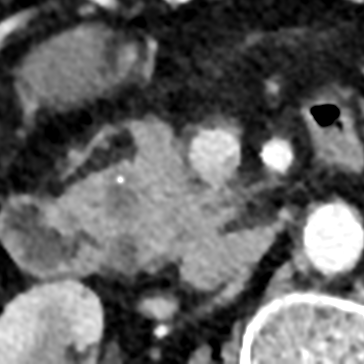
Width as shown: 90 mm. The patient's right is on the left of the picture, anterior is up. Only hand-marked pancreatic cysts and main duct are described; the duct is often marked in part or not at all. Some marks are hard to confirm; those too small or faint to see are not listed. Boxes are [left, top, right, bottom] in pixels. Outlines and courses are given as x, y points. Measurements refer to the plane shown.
Portal venous phase CT of the upper abdomen, transverse slice, averaged over 3 mm, window level 50, width 300 HU.
On this image: There is a pancreatic cystic lesion, measuring about 12 x 8 mm on this slice. Its attenuation is about 40 HU. The main pancreatic duct is cut across, about 2 mm wide. Position of the cyst: [94, 184, 141, 215]. Main duct: (178, 237).
Conclusion: Pancreatic cystic lesion. Main pancreatic duct up to about 2 mm in this view.